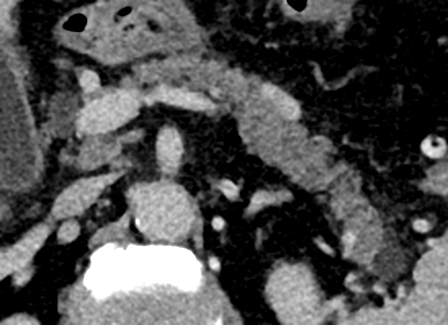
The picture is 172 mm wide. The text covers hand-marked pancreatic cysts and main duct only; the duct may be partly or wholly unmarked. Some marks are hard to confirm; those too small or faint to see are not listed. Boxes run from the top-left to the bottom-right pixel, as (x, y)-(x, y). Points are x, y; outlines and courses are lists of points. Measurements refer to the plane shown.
Abdominal CT, portal venous phase, axial image, 3 mm thick, soft-tissue window.
FINDINGS: A cystic lesion is seen in the pancreas; it measures about 14 by 12 mm here. Its attenuation is about 5 HU. Cyst at (373, 248)-(405, 278).
Impression: Cystic lesion in the pancreas.